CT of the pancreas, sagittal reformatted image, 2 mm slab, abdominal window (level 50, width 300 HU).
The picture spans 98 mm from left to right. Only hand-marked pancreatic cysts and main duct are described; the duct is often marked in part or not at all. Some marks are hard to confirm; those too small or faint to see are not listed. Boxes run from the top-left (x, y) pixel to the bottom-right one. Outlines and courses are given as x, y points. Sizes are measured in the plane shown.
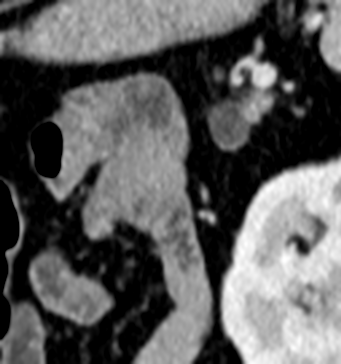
On this image: This plane shows a cyst in the pancreas, about 14 x 11 mm. Its attenuation is about 5 HU. Position of the cyst: (207, 101) to (248, 146).
Summary: Pancreatic cyst, up to 14 mm.